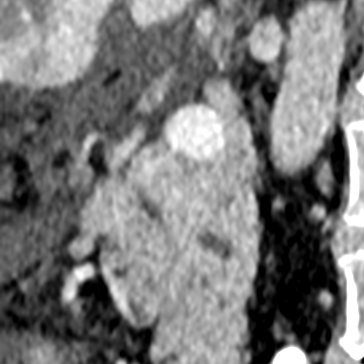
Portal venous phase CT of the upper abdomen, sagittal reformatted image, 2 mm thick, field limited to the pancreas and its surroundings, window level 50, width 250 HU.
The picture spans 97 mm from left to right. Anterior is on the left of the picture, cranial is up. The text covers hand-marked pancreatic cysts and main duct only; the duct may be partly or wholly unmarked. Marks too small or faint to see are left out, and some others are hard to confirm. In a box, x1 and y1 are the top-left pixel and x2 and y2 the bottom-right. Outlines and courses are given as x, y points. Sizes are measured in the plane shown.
Description: There is a pancreatic cyst, measuring about 4 mm on this plane. The main pancreatic duct is cut across, about 4 mm wide. Position of the cyst: (208, 240). Main duct: (146, 204).
Conclusion: Pancreatic cyst. Main pancreatic duct up to about 4 mm in this view.